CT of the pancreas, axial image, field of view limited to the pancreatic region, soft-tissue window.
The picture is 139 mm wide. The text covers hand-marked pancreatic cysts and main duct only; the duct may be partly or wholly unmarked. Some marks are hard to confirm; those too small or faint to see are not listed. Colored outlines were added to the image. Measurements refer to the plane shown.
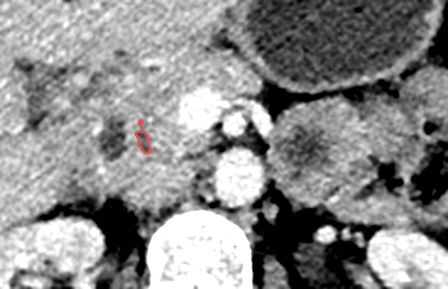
Description: The red outline marks the main pancreatic duct. No pancreatic cyst is seen on this slice. The main duct crosses this plane, about 3 mm wide.
Conclusion: Main duct up to about 3 mm wide where seen.